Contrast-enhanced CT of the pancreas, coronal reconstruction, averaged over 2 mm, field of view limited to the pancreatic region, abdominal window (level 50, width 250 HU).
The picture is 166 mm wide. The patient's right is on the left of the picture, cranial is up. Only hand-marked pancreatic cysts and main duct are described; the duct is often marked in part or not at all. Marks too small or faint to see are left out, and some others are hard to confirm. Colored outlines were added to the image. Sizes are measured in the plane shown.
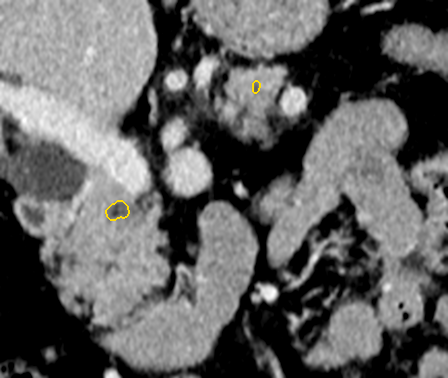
- Outlines: The structure outlined in yellow is the main pancreatic duct.
- Main duct: The main duct is cut in two separate segments on this plane, 2 to 5 mm in caliber.
- Impression: Main duct up to about 5 mm wide where seen.